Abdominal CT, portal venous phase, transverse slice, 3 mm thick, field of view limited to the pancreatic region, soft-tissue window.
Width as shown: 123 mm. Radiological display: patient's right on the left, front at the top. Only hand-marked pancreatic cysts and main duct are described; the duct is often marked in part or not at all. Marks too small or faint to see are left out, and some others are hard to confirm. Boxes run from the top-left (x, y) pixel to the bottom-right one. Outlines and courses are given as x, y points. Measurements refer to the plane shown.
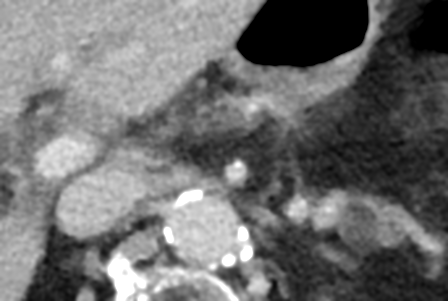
Pancreatic cystic lesion, about 15 by 11 mm in this plane. Its attenuation is about 0 HU. Position of the cyst: (339, 201) to (378, 255).